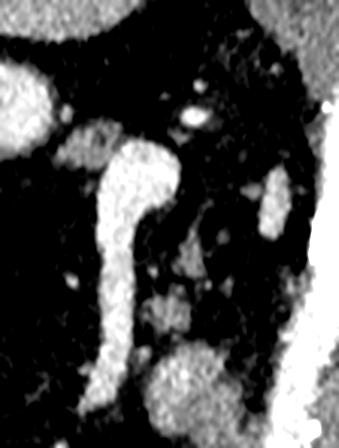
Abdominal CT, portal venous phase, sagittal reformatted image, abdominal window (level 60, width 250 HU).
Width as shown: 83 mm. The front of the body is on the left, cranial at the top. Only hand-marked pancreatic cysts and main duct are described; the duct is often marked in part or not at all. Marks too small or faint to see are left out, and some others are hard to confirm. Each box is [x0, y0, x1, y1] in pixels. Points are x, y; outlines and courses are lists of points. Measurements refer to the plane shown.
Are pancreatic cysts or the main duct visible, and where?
No pancreatic cyst is seen on this plane. The main pancreatic duct is cut across, about 3 mm in diameter. Main duct at (100, 138).